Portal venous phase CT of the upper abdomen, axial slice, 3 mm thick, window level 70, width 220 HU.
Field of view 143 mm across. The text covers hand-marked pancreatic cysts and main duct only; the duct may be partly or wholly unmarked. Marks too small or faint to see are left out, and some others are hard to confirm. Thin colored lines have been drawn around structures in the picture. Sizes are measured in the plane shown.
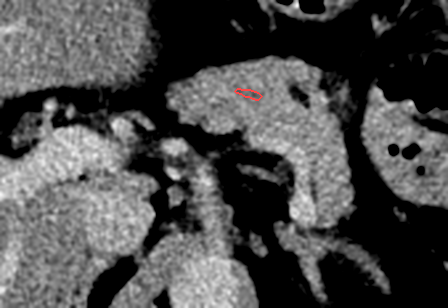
- Outlines: The red outline marks the main pancreatic duct.
- Main duct: The main duct can be followed for about 8 mm on this slice, about 2 mm in caliber.
- Impression: Main pancreatic duct up to about 2 mm in this view.